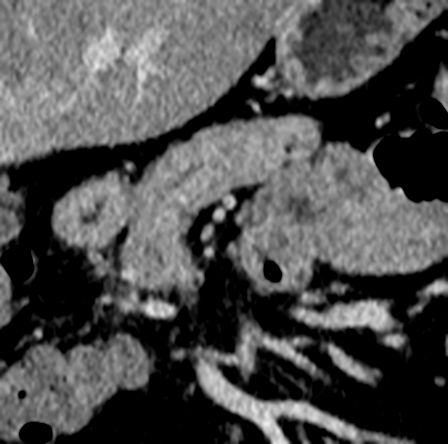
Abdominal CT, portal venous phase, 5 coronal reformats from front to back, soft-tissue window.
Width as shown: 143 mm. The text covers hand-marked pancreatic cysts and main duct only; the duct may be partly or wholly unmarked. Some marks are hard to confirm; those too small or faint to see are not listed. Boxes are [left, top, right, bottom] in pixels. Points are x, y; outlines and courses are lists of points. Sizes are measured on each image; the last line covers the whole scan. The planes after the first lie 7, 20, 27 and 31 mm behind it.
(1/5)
No pancreatic cyst is seen on this plane. A 20 mm stretch of the main pancreatic duct lies in the plane, about 2 mm in diameter. The main duct runs through 162,194 177,183 198,166.
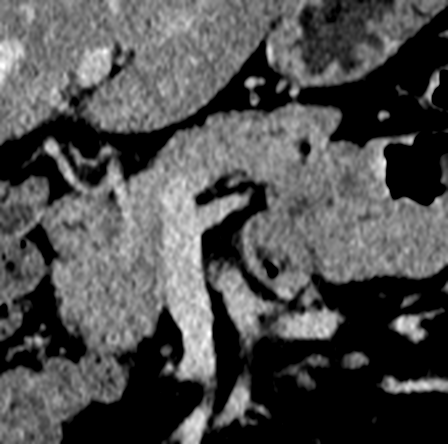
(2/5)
No pancreatic cyst is seen on this plane. The main pancreatic duct is cut across, about 2 mm wide. Position of the main duct: (273, 133).
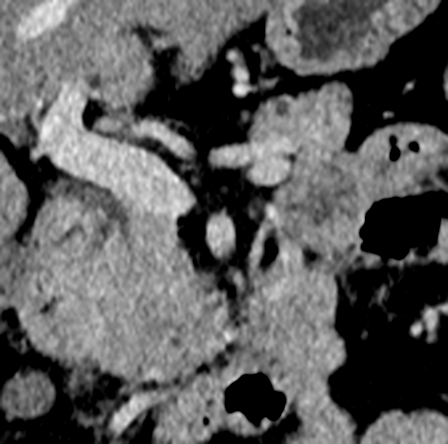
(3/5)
Pancreatic cystic lesion, about 5 mm in this plane. The main duct is cut in two separate segments on this plane, about 2 mm in caliber. Cyst: [275, 101, 287, 115]. Position of the first duct segment: (176, 343). Second duct segment: (327, 122).
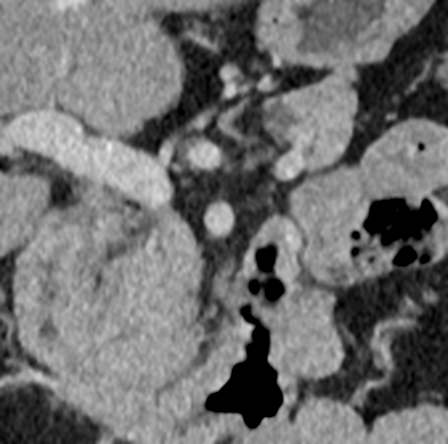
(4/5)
A cystic lesion is seen in the pancreas; it measures about 12 x 9 mm here. Cyst: [264, 99, 296, 136].
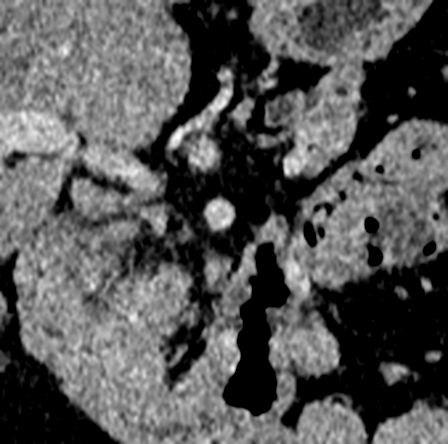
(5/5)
There are two pancreatic cystic lesions in view. From left to right on the picture: The first measures about 10 by 9 mm. The second is about 4 mm. Position of the first cyst: [268, 99, 293, 125]. Position of the second cyst: (341, 90).
IMPRESSION: Two pancreatic cysts; the largest measures up to 16 mm. Main pancreatic duct up to about 2 mm.